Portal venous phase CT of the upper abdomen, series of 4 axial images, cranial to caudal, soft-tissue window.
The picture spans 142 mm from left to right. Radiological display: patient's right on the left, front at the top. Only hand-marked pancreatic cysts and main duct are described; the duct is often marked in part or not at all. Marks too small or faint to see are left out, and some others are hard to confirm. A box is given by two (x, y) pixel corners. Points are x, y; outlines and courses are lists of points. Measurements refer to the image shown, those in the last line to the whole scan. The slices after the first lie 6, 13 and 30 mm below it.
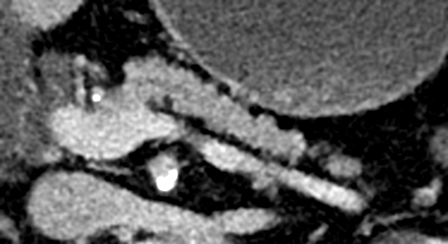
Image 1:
The main duct can be followed for about 15 mm on this slice, about 3 mm wide. Course of the main duct: (144, 81) (169, 87) (186, 92).
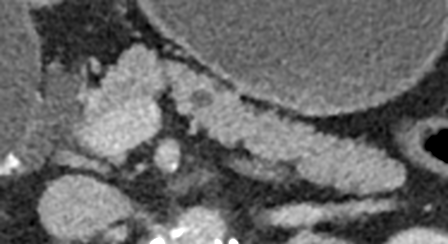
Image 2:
Pancreatic cyst, about 8 x 6 mm in this plane. The main pancreatic duct is cut across, about 2 mm in caliber. Cyst: (189, 89)-(212, 107). Main duct: (130, 82).
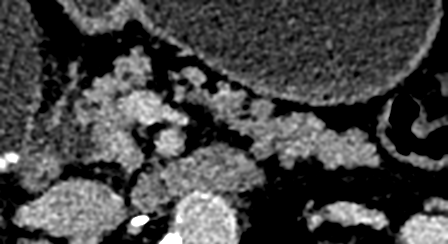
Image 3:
Pancreatic cyst, about 4 mm in this plane. The main pancreatic duct is cut across, about 3 mm in caliber. Cyst at (126, 76). Main duct at (118, 94).
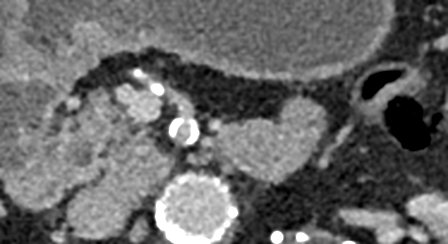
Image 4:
This slice shows a cyst in the pancreas, about 4 mm. Cyst at (115, 119).
Impression: Three pancreatic cysts; the largest measures up to 11 mm.